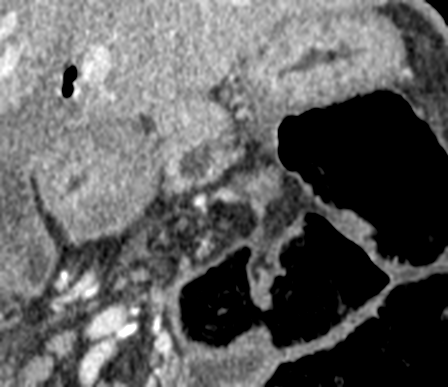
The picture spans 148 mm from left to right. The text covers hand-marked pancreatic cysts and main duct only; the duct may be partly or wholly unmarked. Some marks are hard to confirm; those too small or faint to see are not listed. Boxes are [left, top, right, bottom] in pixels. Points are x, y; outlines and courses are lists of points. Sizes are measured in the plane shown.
Contrast-enhanced CT of the pancreas, coronal reformatted image, window level 40, width 350 HU.
On this image: Pancreatic cyst, about 13 by 10 mm in this plane. It measures about 5 HU. Cyst: [179, 144, 211, 180].
IMPRESSION: Pancreatic cyst.